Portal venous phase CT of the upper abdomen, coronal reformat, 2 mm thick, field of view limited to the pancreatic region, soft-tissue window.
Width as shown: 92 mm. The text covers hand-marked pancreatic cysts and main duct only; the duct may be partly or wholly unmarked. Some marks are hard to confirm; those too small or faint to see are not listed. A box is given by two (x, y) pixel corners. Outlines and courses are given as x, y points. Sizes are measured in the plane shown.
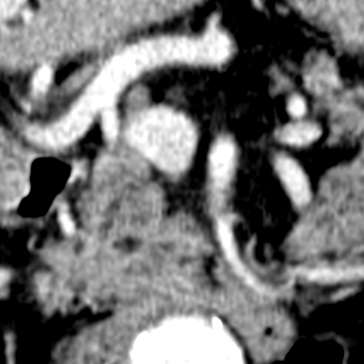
{"cysts": "This plane shows a cystic lesion in the pancreas, about 5 mm.", "main duct": "The main duct is cut in two separate segments on this plane, about 3 mm in diameter.", "position": "Cyst at (142, 216). First duct segment: (110, 213). Second duct segment at (358, 101).", "impression": "Cystic lesion in the pancreas. Main pancreatic duct up to about 3 mm in this view."}